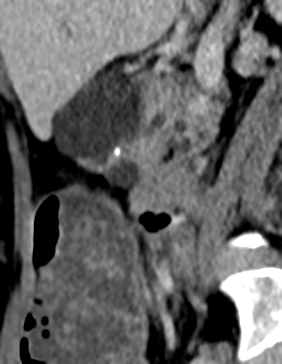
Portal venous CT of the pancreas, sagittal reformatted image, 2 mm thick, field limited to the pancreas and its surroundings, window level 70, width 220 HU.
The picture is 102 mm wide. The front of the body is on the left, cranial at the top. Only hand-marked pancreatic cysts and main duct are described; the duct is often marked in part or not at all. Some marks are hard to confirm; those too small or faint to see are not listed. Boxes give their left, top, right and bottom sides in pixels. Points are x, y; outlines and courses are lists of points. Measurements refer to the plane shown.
Findings: Three pancreatic cysts are seen on this plane. From left to right on the picture: The first is about 38 by 26 mm. The second measures about 10 by 7 mm. The third is about 7 x 3 mm. The first measures about 10 HU. The first lies about 3 mm from the main duct. The attenuation of the second is about 15 HU. The second lies about 15 mm from the main duct. The third lies about 13 mm from the main duct. The main pancreatic duct meets this plane in two places, about 4 mm in diameter. First cyst: left=51, top=63, right=143, bottom=162. Position of the second cyst: left=109, top=165, right=136, bottom=182. Position of the third cyst: left=210, top=96, right=229, bottom=102. First duct segment at (158, 121). Second duct segment: (180, 127).
Impression: Three pancreatic cysts in this view. Main duct up to about 4 mm wide where seen.